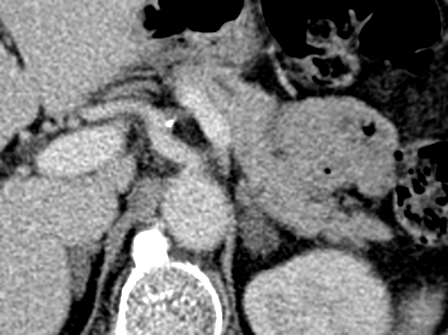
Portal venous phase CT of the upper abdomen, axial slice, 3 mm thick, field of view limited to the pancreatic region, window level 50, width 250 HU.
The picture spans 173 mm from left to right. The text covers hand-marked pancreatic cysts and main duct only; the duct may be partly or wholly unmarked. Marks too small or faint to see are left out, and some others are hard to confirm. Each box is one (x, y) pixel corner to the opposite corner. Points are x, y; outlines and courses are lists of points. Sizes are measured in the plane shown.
{"cysts": "This slice does not pass through a cyst.", "main duct": "A 10 mm stretch of the main pancreatic duct lies in the plane, about 3 mm in caliber.", "position": "The main duct runs through 217,80 229,91.", "impression": "Main duct up to about 3 mm wide where seen."}